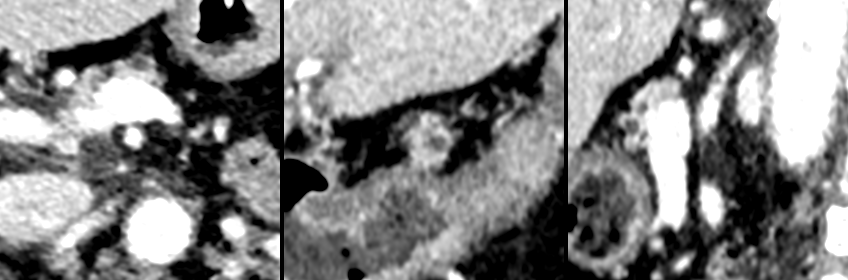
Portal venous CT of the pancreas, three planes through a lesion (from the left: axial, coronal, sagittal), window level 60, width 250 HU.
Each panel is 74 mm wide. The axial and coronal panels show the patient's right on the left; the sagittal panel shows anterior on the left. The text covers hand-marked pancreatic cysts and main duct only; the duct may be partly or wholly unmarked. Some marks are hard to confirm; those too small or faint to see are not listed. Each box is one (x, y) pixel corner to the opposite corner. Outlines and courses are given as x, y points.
All three panels show a cystic lesion in the pancreas. Dimensions on these planes: 4 (transverse) x 4 (AP) x 4 (craniocaudal) mm. Position of the cyst on the axial panel: (138, 63). Cyst on the coronal panel: (436, 143). Cyst on the sagittal panel at (632, 126).